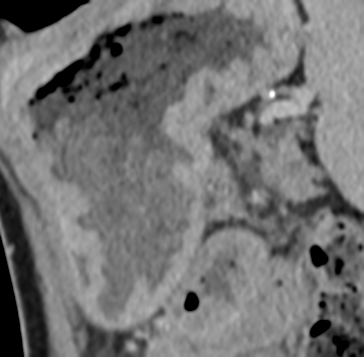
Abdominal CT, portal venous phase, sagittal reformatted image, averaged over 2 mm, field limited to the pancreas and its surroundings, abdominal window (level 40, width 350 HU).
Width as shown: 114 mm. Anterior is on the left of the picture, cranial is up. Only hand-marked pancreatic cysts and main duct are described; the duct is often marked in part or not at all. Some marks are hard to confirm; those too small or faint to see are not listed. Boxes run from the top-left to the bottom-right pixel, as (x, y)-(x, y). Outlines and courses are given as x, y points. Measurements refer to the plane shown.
- Cysts: A cystic lesion is seen in the pancreas; it measures about 4 mm here.
- Position: Cyst: (294, 166).
- Impression: Cystic lesion in the pancreas.